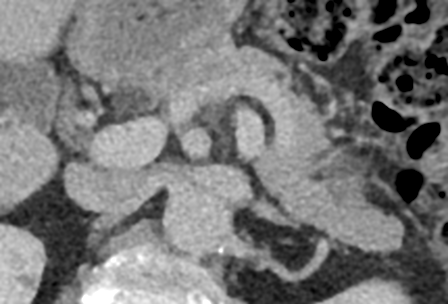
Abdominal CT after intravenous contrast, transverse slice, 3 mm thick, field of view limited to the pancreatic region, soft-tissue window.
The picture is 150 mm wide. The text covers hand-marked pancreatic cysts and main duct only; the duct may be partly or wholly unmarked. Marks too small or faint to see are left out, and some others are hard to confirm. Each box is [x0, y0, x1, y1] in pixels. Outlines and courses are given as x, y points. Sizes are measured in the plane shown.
There is a pancreatic cyst, measuring about 1.3 x 1.0 cm on this slice. Its attenuation is about 5 HU. The main duct crosses this plane, about 2 mm in diameter. Outline of the cyst: 134,88 142,88 148,93 150,100 149,104 131,117 122,120 121,113 115,105 115,96 121,90. Main duct at (213, 65).